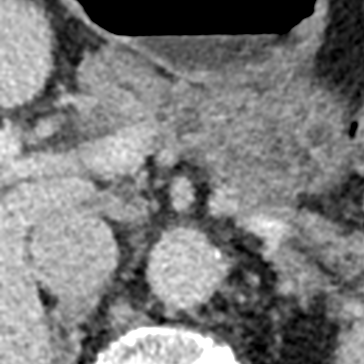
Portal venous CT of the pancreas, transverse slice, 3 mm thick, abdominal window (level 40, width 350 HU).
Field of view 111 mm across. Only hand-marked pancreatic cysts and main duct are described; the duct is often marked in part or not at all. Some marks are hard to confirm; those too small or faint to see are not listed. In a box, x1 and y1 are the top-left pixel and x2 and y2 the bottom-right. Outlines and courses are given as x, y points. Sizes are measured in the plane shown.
Findings: Pancreatic cyst, about 8 x 5 mm in this plane. The edge of the cyst runs through 98,101 105,104 110,110 116,111 119,114 112,115 106,119 97,117 93,112 93,108.
IMPRESSION: Cyst in the pancreas.